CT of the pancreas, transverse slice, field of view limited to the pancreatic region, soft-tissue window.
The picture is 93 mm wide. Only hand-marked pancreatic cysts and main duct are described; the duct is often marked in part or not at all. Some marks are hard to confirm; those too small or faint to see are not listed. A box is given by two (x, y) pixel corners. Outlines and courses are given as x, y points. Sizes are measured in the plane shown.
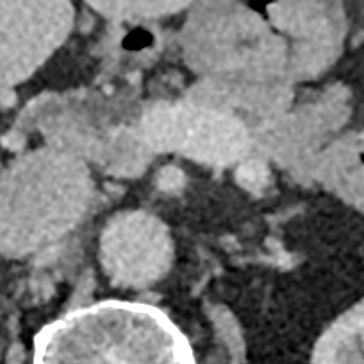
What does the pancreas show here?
A cyst is seen in the pancreas; it measures about 19 by 8 mm here. Its attenuation is about 10 HU; the surrounding tissue measures about 45 HU. Position of the cyst: (96, 85)-(170, 122).